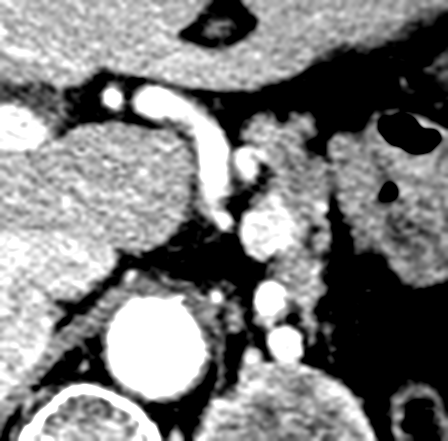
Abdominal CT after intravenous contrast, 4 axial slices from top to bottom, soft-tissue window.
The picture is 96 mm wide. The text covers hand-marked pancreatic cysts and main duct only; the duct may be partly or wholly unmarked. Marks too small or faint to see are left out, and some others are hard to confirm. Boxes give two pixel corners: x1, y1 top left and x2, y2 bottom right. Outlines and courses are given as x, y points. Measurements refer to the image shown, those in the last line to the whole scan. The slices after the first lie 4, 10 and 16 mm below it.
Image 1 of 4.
No pancreatic cyst is seen on this slice. The main pancreatic duct runs in this plane for about 8 mm, about 2 mm in diameter. Course of the main duct: 279,145 288,167.
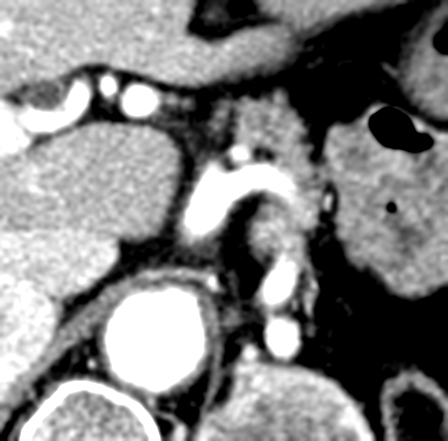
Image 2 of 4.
No pancreatic cyst is seen on this slice. The main duct crosses this plane, about 2 mm in caliber. Main duct at (263, 121).
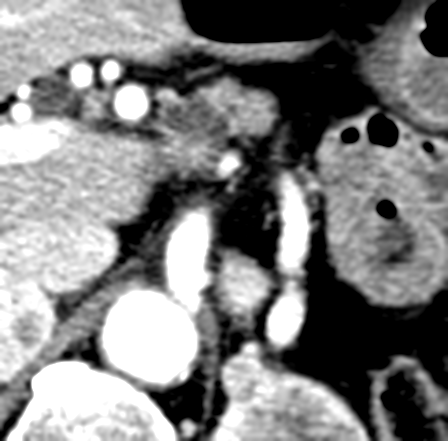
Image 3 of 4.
This slice shows a cystic lesion in the pancreas, about 13 x 9 mm. The main duct crosses this plane, about 2 mm in diameter. Cyst: x1=167 y1=99 x2=226 y2=142. Position of the main duct: (231, 108).
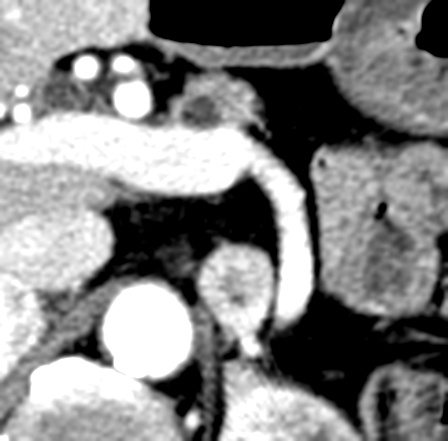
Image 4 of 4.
Pancreatic cystic lesion, about 9 x 7 mm in this plane. Cyst: x1=182 y1=96 x2=220 y2=126.
IMPRESSION: The largest cystic lesion measures up to 14 mm.